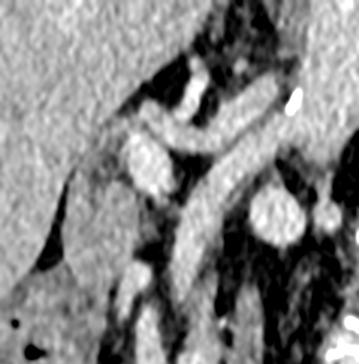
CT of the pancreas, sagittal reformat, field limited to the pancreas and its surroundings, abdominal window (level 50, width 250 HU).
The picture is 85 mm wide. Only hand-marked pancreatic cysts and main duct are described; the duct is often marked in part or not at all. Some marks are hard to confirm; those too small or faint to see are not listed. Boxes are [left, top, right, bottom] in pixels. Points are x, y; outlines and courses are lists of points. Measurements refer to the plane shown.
Description: There is a pancreatic cyst, measuring about 7 by 6 mm on this plane. The main duct crosses this plane, about 2 mm in diameter. Cyst at [88, 168, 111, 195]. Main duct: (93, 204).
IMPRESSION: Pancreatic cyst. Main duct up to about 2 mm wide where seen.